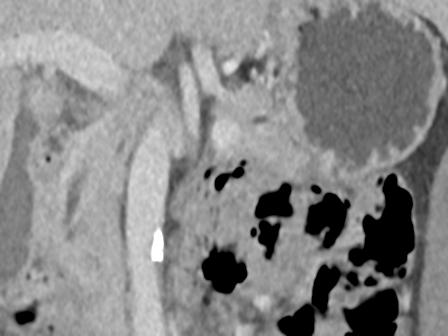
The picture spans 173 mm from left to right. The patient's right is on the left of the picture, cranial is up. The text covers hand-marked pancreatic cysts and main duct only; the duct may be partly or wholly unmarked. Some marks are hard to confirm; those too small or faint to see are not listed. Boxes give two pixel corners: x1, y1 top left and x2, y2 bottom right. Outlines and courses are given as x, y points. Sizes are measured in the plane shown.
Abdominal CT after intravenous contrast, coronal reformatted image, averaged over 2 mm, window level 40, width 350 HU.
The main pancreatic duct is cut across, about 3 mm in caliber. Main duct at (260, 119).